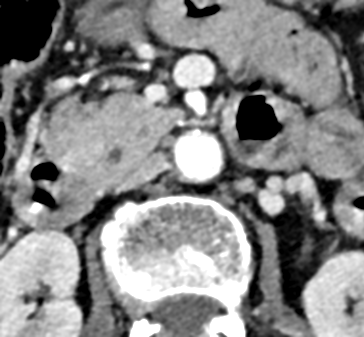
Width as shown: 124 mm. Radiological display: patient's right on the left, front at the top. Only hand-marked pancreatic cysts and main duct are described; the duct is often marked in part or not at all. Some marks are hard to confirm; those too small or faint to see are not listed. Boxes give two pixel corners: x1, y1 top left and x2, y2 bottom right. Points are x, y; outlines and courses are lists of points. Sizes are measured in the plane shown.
Portal venous CT of the pancreas, axial slice, 3 mm slab, abdominal window (level 50, width 300 HU).
FINDINGS: Pancreatic cystic lesion, about 4 mm in this plane. The main pancreatic duct is cut across, about 4 mm wide. Cyst at (143, 130). Position of the main duct: (115, 154).
Impression: Cystic lesion in the pancreas. Main pancreatic duct up to about 4 mm in this view.